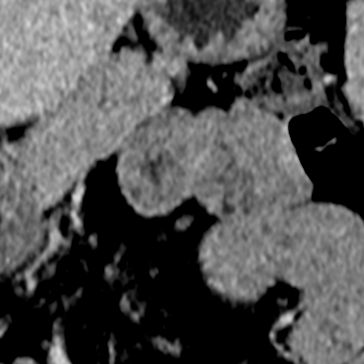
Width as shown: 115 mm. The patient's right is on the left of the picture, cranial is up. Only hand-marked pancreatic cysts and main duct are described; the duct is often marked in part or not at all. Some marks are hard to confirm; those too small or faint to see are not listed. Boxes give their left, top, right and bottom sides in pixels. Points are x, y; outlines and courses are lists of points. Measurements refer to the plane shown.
Portal venous CT of the pancreas, coronal reconstruction, 2 mm thick, field limited to the pancreas and its surroundings, abdominal window (level 70, width 220 HU).
Description: The main pancreatic duct is cut across, about 2 mm in caliber. Position of the main duct: (101, 102).
Impression: Main pancreatic duct up to about 2 mm in this view.